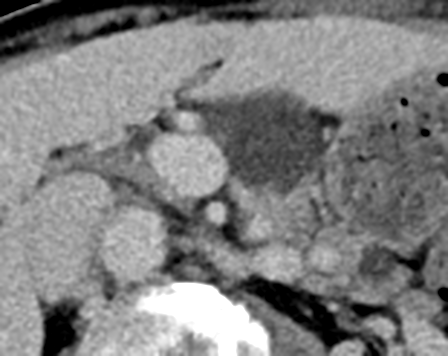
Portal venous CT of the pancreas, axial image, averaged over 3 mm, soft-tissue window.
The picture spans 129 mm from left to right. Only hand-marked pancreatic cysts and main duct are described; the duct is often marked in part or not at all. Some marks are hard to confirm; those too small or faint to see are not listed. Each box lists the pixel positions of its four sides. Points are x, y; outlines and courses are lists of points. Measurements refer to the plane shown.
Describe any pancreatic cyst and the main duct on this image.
Three cystic areas are seen in the pancreas on this slice. They are listed from left to right on the picture. The first measures about 5 mm. The second measures about 3.1 x 2.9 cm. The third measures about 11 x 10 mm. The first and second belong to a single lesion that the plane cuts more than once. The attenuation of the third is about 5 HU. Position of the first area: (139, 140). Position of the second area: left=219, top=90, right=323, bottom=196. Third area at left=359, top=248, right=394, bottom=283.